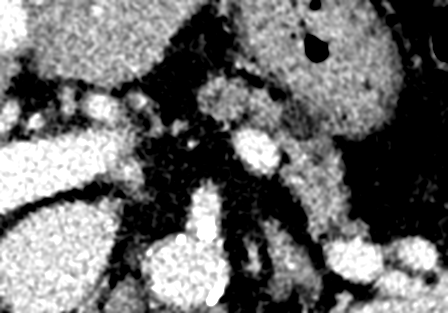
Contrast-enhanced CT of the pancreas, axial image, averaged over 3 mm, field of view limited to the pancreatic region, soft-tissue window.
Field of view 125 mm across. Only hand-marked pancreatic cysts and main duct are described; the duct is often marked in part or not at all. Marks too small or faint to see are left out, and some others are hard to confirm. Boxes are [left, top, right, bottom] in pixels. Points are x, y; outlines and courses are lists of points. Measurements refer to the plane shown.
Two pancreatic cysts are seen on this slice. They are listed from left to right on the picture. The first measures about 11 by 8 mm. The second is about 4 mm. The first measures about 10 HU, against about 65 HU in the tissue around it. First cyst at [281, 104, 316, 140]. Second cyst: (316, 159).